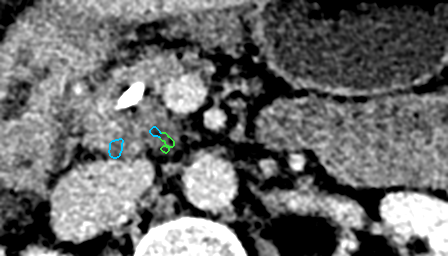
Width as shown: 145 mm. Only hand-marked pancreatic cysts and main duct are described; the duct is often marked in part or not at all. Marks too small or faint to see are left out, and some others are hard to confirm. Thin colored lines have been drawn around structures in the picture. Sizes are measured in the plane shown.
Contrast-enhanced CT of the pancreas, transverse slice, 3 mm thick, abdominal window (level 70, width 220 HU).
On this image: The structure outlined in blue is a cystic lesion of the pancreas. The green outline marks the main pancreatic duct. One pancreatic cystic lesion appears as two separate parts on this slice. From left to right on the picture: The first measures about 6 x 4 mm. The second measures about 4 mm. The second lies less than 1 mm from the main pancreatic duct on this image. The main pancreatic duct is cut across, about 4 mm in diameter.
Summary: Pancreatic cystic lesion. Main pancreatic duct up to about 4 mm in this view.